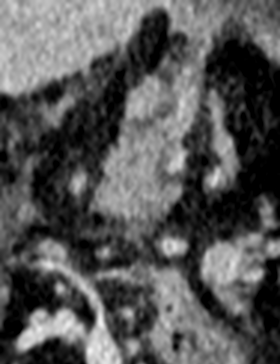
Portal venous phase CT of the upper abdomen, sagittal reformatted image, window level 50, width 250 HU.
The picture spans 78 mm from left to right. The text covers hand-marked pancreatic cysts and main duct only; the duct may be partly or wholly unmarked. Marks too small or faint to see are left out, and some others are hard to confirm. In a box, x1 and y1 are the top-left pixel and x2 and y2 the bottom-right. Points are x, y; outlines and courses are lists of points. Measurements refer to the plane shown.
Pancreatic cystic lesion, about 11 by 5 mm in this plane. The main pancreatic duct is cut across, about 2 mm in caliber. The edge of the cyst runs through 157,111 164,112 164,117 157,121 143,138 135,138 135,121 140,118 153,116. Main duct at (133, 159).